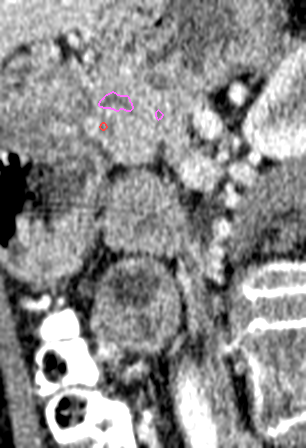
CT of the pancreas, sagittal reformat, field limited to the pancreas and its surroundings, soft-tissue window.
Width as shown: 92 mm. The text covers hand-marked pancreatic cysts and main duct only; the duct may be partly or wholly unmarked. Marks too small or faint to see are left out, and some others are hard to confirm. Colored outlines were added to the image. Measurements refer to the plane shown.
Description: The structure outlined in red is a cystic lesion of the pancreas. The pink outline marks the main pancreatic duct. A 10 mm stretch of the main pancreatic duct lies in the plane, about 3 mm in diameter.
IMPRESSION: Main pancreatic duct up to about 3 mm in this view.